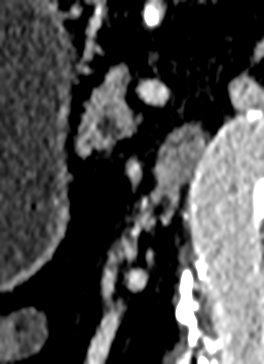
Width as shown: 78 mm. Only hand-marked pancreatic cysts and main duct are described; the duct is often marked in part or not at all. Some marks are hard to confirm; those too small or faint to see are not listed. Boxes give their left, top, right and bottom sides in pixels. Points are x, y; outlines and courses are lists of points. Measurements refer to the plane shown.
CT of the pancreas, sagittal reconstruction, 2 mm thick, field of view limited to the pancreatic region, window level 70, width 220 HU.
Description: This plane shows a cystic lesion in the pancreas, about 7 x 6 mm. Cyst at left=96, top=114, right=116, bottom=136.
Conclusion: Pancreatic cystic lesion.